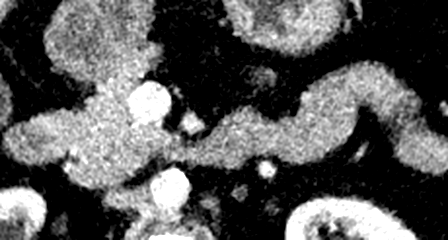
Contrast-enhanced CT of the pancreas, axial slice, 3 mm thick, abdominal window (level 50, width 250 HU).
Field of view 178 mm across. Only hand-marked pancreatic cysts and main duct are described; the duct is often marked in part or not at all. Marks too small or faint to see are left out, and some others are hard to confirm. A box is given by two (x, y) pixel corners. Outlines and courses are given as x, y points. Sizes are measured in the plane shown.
Findings: No pancreatic cyst is seen on this slice. The main duct crosses this plane, about 3 mm in diameter. Main duct at (107, 157).
Summary: Main pancreatic duct up to about 3 mm in this view.